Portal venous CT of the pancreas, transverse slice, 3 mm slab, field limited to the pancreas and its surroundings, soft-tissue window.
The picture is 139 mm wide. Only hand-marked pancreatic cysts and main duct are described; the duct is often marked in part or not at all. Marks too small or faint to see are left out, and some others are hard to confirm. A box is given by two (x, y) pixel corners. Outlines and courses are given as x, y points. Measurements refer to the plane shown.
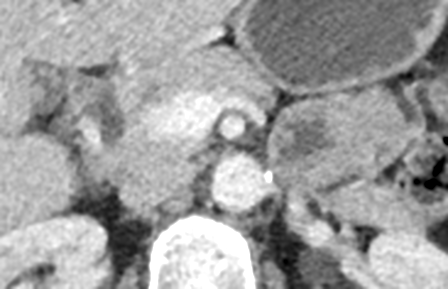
- Cysts: No pancreatic cyst is seen on this slice.
- Main duct: The main duct can be followed for about 9 mm on this slice, about 3 mm in diameter.
- Position: Course of the main duct: (142, 104) (154, 88).
- Impression: Main duct up to about 3 mm wide where seen.